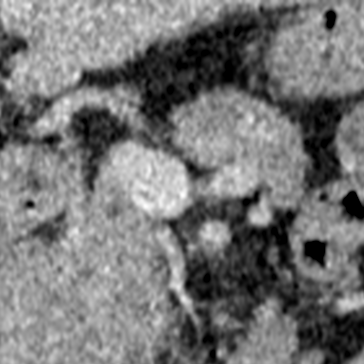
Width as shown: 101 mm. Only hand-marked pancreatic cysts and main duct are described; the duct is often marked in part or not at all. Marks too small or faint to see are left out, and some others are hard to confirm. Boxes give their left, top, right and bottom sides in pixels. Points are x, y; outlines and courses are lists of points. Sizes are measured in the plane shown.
Abdominal CT after intravenous contrast, coronal reformatted image, averaged over 2 mm, field limited to the pancreas and its surroundings, soft-tissue window.
Pancreatic cyst, about 4 mm in this plane. Cyst: (113, 212).